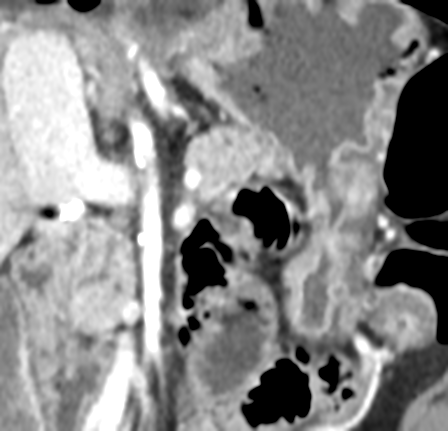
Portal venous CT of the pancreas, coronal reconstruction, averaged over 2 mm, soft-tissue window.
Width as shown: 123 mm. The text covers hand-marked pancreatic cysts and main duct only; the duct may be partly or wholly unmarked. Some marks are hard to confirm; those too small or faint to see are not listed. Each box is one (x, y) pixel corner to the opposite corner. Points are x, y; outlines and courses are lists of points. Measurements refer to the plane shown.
This plane does not pass through a cyst. The main pancreatic duct is cut across, about 2 mm in caliber. Main duct: (228, 142).